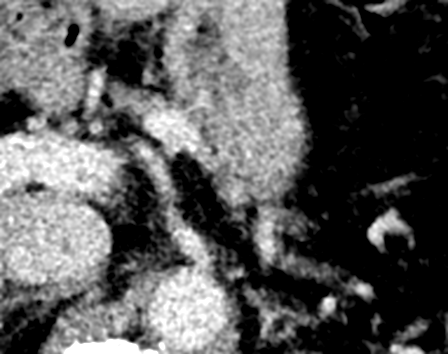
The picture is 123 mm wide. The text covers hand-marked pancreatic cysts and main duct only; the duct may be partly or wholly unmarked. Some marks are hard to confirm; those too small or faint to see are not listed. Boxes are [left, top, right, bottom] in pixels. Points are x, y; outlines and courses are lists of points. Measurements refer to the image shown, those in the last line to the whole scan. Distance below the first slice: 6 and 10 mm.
Abdominal CT, portal venous phase, 3 axial slices from top to bottom, soft-tissue window.
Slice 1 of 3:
There is a pancreatic cystic lesion, measuring about 5 mm on this slice. Cyst: (289, 220).
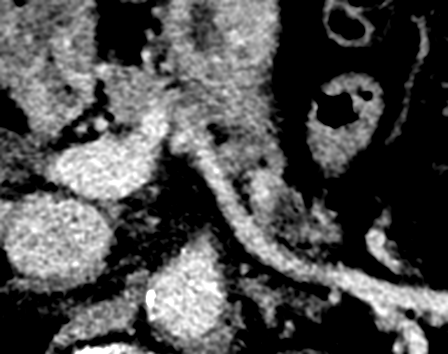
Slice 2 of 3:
A cystic lesion is seen in the pancreas; it measures about 12 by 10 mm here. It measures about 5 HU. Position of the cyst: [271, 191, 312, 231].
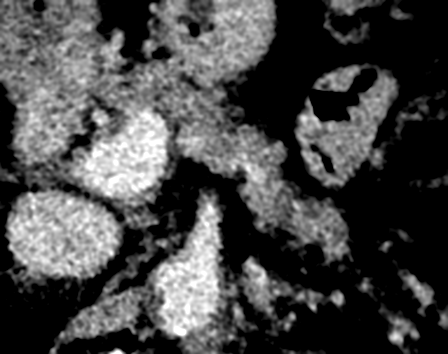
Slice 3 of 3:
This slice shows a cystic lesion in the pancreas, about 11 by 5 mm. Position of the cyst: [276, 188, 294, 227].
IMPRESSION: One cystic lesion in the pancreas, 16 mm.